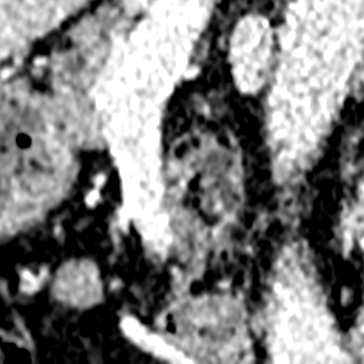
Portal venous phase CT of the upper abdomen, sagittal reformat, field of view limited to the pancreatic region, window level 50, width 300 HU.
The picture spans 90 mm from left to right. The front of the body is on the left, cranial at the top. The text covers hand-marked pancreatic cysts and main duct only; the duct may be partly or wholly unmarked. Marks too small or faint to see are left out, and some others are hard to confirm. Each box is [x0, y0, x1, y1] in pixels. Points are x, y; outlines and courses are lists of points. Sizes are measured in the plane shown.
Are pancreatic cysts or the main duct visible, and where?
A cystic lesion is seen in the pancreas; it measures about 8 x 5 mm here. Position of the cyst: [202, 153, 232, 173].